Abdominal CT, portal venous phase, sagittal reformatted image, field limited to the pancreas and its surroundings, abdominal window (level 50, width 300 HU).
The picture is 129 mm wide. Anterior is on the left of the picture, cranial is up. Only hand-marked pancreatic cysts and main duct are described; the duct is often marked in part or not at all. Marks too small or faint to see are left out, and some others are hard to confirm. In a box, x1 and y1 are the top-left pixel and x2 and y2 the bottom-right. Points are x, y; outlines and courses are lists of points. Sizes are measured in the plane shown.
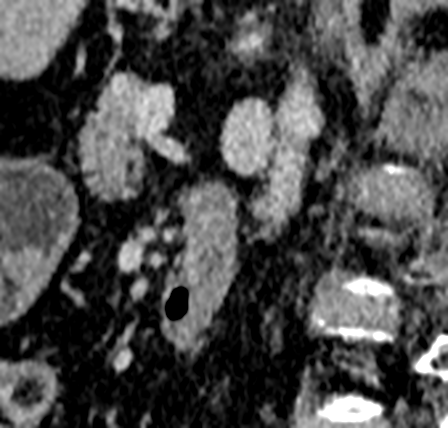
No pancreatic cyst is seen on this plane. The main duct crosses this plane, about 2 mm in diameter. Main duct at (103, 134).